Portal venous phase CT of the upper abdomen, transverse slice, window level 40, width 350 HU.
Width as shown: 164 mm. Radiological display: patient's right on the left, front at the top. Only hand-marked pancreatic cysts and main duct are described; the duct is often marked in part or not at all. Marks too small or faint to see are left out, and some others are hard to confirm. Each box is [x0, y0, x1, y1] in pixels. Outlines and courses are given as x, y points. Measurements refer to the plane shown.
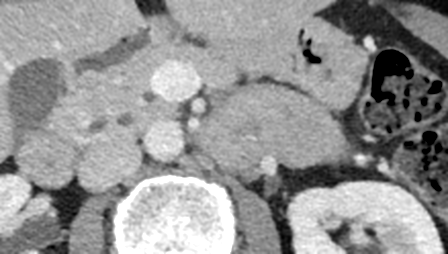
{"cysts": "There is a pancreatic cystic lesion, measuring about 4 mm on this slice.", "position": "Cyst at (148, 97).", "impression": "4 mm cystic lesion in the pancreas."}